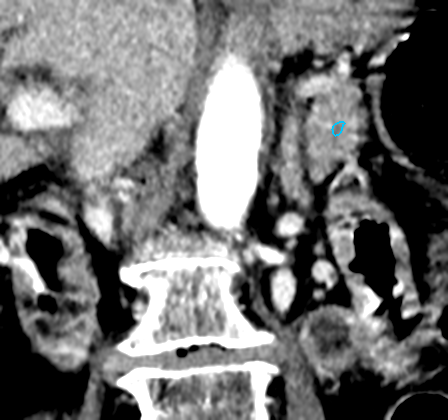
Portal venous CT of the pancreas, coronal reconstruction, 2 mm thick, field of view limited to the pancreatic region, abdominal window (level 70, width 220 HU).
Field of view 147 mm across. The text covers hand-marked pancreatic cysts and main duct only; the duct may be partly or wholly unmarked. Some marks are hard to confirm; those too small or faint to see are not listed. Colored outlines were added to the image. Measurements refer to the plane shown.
FINDINGS: The blue outline marks the main pancreatic duct. This plane does not pass through a cyst. The main pancreatic duct is cut across, about 3 mm wide.
Impression: Main pancreatic duct up to about 3 mm in this view.